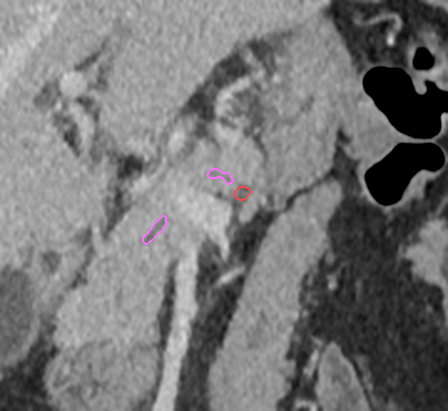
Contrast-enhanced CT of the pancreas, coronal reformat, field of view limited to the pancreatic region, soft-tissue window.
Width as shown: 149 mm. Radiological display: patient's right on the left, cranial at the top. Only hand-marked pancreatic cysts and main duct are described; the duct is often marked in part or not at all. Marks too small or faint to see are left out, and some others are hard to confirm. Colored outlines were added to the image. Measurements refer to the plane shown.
Description: The red outline marks a pancreatic cyst. The structure outlined in pink is the main pancreatic duct. This plane shows a cyst in the pancreas, about 5 mm. It lies about 4 mm from the main duct. The main duct is cut in two separate segments on this plane, about 2 mm in caliber.
Conclusion: Pancreatic cyst, up to 5 mm. Main duct up to about 2 mm wide where seen.